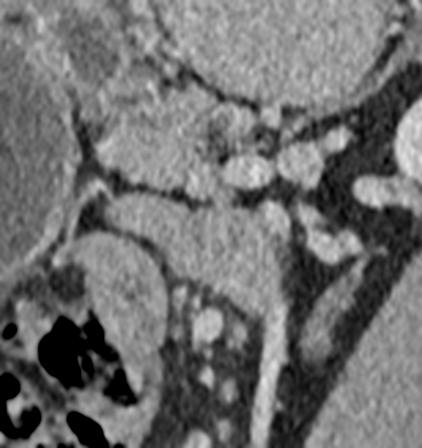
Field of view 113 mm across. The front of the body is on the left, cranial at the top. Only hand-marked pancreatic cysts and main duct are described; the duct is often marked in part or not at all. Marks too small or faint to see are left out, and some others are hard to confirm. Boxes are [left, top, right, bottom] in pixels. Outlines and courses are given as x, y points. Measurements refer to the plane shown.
Portal venous phase CT of the upper abdomen, sagittal reformatted image, field limited to the pancreas and its surroundings, window level 40, width 350 HU.
This plane does not pass through a cyst. The main duct crosses this plane, about 2 mm in caliber. Position of the main duct: (143, 118).